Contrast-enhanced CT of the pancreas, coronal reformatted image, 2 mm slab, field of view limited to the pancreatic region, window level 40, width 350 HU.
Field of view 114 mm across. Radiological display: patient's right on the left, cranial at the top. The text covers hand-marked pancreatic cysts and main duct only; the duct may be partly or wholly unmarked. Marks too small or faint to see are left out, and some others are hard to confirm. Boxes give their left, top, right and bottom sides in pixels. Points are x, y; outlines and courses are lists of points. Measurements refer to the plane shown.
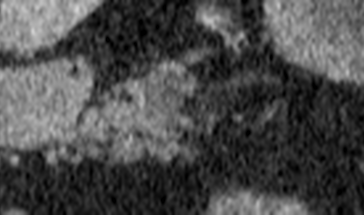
There is a pancreatic cystic lesion, measuring about 12 x 11 mm on this plane. Its attenuation is about 0 HU. Outline of the cyst: (169, 73) (175, 74) (184, 80) (187, 84) (187, 91) (176, 107) (160, 109) (154, 103) (153, 88) (155, 78).